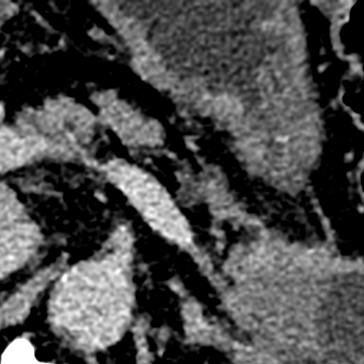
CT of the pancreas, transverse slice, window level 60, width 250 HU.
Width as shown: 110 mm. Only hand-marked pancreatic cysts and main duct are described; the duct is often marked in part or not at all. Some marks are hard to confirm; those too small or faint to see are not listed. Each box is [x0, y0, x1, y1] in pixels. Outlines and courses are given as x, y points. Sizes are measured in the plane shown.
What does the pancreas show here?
This slice shows a cyst in the pancreas, about 10 x 8 mm. Position of the cyst: [175, 176, 201, 207].